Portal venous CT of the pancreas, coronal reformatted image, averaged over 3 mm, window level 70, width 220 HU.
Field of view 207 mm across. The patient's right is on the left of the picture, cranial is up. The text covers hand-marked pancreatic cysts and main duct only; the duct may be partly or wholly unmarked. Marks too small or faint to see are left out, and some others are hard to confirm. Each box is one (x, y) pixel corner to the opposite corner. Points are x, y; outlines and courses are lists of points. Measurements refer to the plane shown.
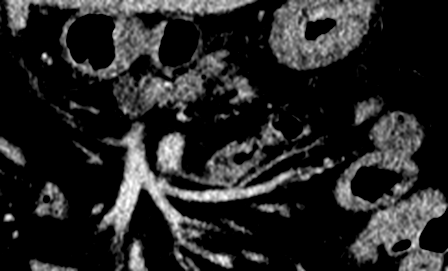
On this image: There is a pancreatic cystic lesion, measuring about 17 by 12 mm on this plane. Its attenuation is about 10 HU. Cyst at (114, 75) to (143, 107).
IMPRESSION: Pancreatic cystic lesion, up to 17 mm.